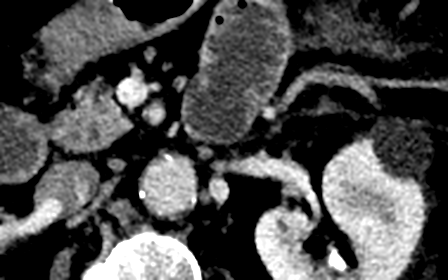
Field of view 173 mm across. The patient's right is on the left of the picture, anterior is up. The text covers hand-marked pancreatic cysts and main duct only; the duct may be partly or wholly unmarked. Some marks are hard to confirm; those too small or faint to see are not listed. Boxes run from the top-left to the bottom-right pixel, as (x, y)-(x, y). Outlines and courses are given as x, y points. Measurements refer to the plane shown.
Portal venous phase CT of the upper abdomen, transverse slice, 3 mm slab, abdominal window (level 70, width 220 HU).
No pancreatic cyst is seen on this slice. The main pancreatic duct is cut across, about 4 mm in caliber. Main duct at (95, 134).